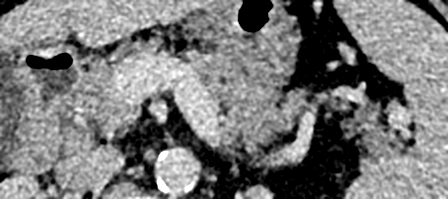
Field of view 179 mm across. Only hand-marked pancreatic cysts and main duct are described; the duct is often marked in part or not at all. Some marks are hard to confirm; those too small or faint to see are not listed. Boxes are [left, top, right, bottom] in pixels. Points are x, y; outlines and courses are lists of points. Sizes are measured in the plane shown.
Portal venous phase CT of the upper abdomen, axial image, field limited to the pancreas and its surroundings, window level 50, width 250 HU.
A cystic lesion is seen in the pancreas; it measures about 4 mm here. Cyst at (222, 79).